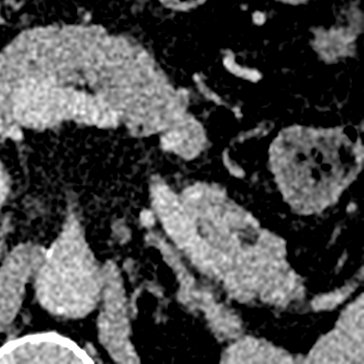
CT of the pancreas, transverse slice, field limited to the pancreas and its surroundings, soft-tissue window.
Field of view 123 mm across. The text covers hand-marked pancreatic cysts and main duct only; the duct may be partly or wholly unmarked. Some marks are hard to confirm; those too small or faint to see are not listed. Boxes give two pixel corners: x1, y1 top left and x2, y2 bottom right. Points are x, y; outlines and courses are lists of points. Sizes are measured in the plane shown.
There is a pancreatic cystic lesion, measuring about 9 x 8 mm on this slice. Its attenuation is about 0 HU; the surrounding tissue measures about 75 HU. Outline of the cyst: 246,224 253,226 259,232 259,237 254,245 242,247 237,237 237,230.